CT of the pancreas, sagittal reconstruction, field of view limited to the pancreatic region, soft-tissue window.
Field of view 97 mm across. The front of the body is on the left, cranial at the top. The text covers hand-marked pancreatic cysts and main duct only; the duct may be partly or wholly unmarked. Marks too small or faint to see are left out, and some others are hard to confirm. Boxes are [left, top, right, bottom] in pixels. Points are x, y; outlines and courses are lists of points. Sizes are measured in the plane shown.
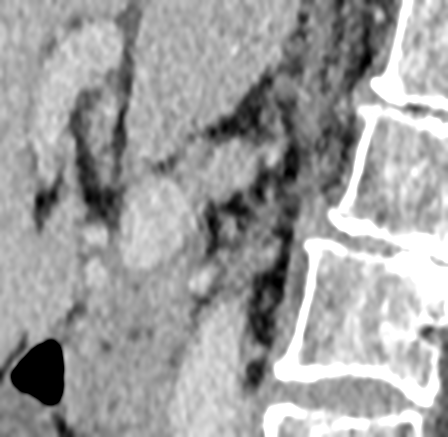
- Main duct: The main pancreatic duct meets this plane in two places, about 3 mm in diameter.
- Position: Position of the first duct segment: (104, 347). Position of the second duct segment: (134, 334).
- Impression: Main duct up to about 3 mm wide where seen.